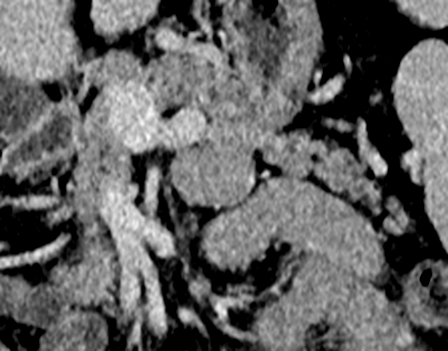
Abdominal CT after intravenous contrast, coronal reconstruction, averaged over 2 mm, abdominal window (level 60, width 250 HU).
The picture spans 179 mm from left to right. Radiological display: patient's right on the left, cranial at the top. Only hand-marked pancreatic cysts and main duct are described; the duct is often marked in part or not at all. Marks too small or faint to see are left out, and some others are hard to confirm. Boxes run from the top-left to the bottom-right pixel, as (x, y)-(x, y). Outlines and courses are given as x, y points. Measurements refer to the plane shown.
Findings: This plane shows a cystic lesion in the pancreas, about 5 mm. Cyst: (315, 158).
IMPRESSION: Pancreatic cystic lesion.